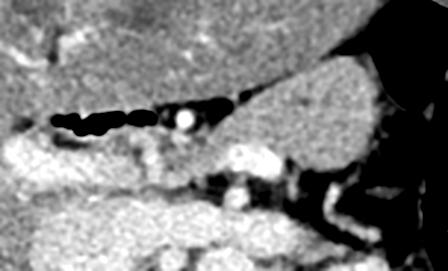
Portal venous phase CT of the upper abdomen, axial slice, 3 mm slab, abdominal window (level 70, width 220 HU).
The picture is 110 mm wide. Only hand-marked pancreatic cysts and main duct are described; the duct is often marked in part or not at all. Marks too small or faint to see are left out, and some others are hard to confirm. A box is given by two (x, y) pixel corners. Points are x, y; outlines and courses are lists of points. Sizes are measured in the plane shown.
No pancreatic cyst is seen on this slice. The main duct is cut in two separate segments on this slice, about 2 mm in caliber. Position of the first duct segment: (302, 101). Position of the second duct segment: (326, 100).